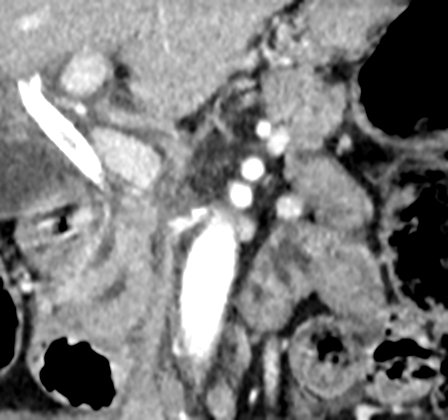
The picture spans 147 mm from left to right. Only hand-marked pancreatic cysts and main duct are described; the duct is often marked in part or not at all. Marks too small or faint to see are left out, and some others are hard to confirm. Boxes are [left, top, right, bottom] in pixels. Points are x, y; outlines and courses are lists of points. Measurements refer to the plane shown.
Portal venous CT of the pancreas, coronal reconstruction, 2 mm slab, soft-tissue window.
- Main duct: The main duct is cut in two separate segments on this plane, 2 to 4 mm in caliber.
- Position: Position of the first duct segment: (119, 285). Second duct segment at (315, 109).
- Impression: Main pancreatic duct up to about 4 mm in this view.